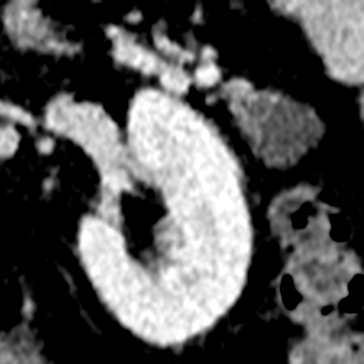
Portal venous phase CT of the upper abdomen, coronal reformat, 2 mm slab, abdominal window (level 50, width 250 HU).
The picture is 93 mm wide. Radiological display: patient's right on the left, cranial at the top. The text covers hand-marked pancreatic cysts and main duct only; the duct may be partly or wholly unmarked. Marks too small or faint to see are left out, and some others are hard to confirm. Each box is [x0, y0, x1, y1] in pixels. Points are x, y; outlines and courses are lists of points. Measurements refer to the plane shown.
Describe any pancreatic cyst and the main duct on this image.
There is a pancreatic cyst, measuring about 2.2 x 1.8 cm on this plane. Its attenuation is about 10 HU. Cyst: [242, 98, 321, 168].